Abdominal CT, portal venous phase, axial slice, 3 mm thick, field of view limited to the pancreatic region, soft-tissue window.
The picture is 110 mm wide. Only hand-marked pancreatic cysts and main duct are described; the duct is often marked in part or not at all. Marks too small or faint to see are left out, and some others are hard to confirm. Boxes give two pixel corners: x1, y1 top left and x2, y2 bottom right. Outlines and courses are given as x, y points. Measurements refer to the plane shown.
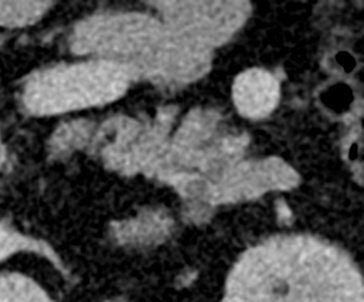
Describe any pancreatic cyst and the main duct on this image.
A single pancreatic lesion appears as three separate cystic areas that join on other planes. They are listed from left to right, the upper first where one lies above another. The first is about 5 mm. The second is about 6 by 3 mm. The third measures about 24 by 9 mm. First part at (208, 117). Second part: x1=200 y1=135 x2=220 y2=146. The edge of the third part runs through 220,154 226,156 226,163 221,176 208,186 204,197 204,200 212,208 212,213 208,220 203,224 189,223 185,221 182,216 183,208 188,197 187,187 191,182 201,179 212,160.